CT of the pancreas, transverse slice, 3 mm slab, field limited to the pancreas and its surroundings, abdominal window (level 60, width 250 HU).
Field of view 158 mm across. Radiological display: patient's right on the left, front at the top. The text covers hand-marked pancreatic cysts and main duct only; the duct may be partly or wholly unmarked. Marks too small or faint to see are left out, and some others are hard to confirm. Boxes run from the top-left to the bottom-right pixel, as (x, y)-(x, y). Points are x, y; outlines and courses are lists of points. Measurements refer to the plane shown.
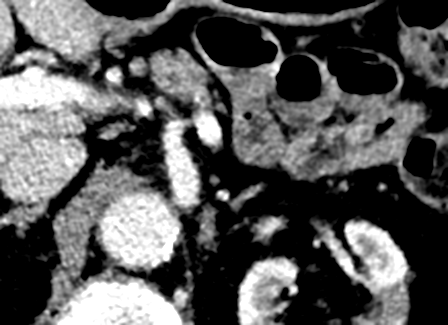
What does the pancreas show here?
No pancreatic cyst is seen on this slice. The main pancreatic duct is cut across, about 3 mm wide. Main duct: (172, 77).